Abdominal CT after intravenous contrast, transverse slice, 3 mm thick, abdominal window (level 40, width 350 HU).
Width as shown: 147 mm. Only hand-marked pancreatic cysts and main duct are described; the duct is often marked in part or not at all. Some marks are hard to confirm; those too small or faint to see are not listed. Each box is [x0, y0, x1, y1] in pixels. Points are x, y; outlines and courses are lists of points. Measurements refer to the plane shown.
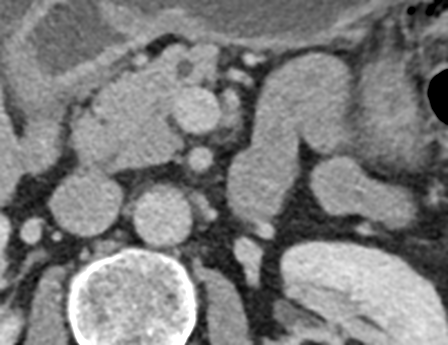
On this image: The main pancreatic duct is cut across, about 5 mm in caliber. Position of the main duct: (183, 69).
Impression: Main pancreatic duct up to about 5 mm in this view.